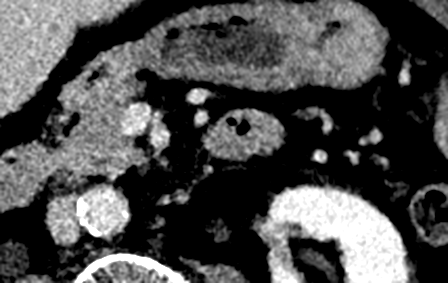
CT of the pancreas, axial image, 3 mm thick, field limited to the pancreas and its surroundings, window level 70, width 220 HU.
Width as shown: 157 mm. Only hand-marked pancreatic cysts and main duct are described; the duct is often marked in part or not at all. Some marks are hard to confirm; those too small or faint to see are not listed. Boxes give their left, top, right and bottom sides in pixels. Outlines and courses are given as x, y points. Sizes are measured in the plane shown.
Description: The main pancreatic duct is cut across, about 3 mm in diameter. Main duct at (98, 162).
Impression: Main pancreatic duct up to about 3 mm in this view.